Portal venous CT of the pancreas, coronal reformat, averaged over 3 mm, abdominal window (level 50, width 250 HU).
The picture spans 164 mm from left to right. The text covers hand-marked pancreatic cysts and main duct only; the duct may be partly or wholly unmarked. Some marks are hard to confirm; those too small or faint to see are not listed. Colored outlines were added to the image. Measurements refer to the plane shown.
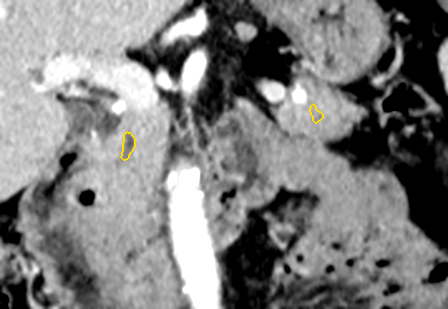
The structure outlined in yellow is the main pancreatic duct. This plane does not pass through a cyst. The main duct is cut in two separate segments on this plane, 2 to 4 mm in caliber.